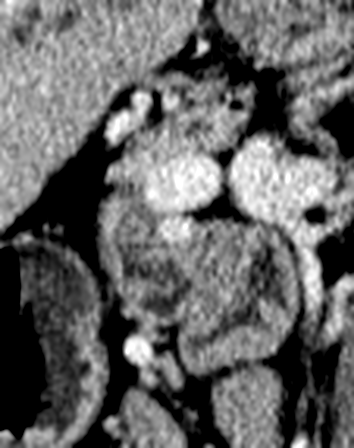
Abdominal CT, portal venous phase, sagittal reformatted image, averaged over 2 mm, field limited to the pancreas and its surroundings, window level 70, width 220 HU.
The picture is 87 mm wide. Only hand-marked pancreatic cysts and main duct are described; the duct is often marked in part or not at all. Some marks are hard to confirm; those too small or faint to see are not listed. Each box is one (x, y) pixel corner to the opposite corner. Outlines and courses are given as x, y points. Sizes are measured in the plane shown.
Description: This plane does not pass through a cyst. The main duct crosses this plane, about 3 mm wide. Position of the main duct: (196, 125).
Impression: Main duct up to about 3 mm wide where seen.